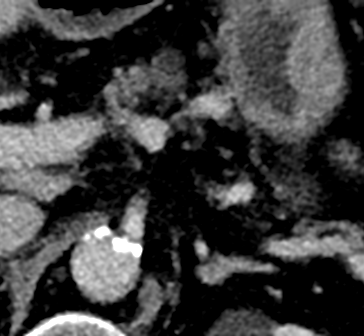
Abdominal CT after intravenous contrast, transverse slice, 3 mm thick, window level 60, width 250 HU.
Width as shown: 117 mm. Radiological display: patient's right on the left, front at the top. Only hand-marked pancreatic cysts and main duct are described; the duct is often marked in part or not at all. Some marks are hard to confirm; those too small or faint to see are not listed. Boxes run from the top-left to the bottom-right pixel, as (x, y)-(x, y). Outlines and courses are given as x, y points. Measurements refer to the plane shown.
On this image: This slice shows a cyst in the pancreas, about 10 by 8 mm. It measures about -10 HU. The edge of the cyst runs through (166, 48) (177, 50) (182, 58) (182, 64) (176, 72) (172, 73) (166, 71) (159, 67) (155, 62) (155, 55) (160, 50).
Conclusion: Pancreatic cyst.